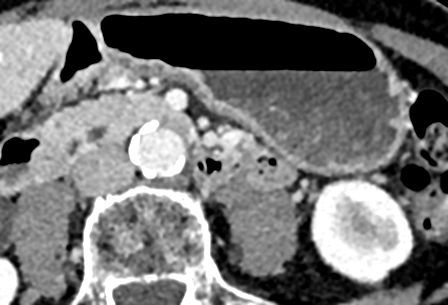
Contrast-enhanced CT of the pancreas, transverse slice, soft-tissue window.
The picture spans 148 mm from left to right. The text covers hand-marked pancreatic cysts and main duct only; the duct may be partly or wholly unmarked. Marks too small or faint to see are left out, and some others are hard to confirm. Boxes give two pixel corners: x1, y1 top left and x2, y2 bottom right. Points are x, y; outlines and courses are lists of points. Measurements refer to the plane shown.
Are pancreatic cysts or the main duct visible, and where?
No pancreatic cyst is seen on this slice. The main pancreatic duct is cut across, about 4 mm in caliber. Position of the main duct: (94, 135).